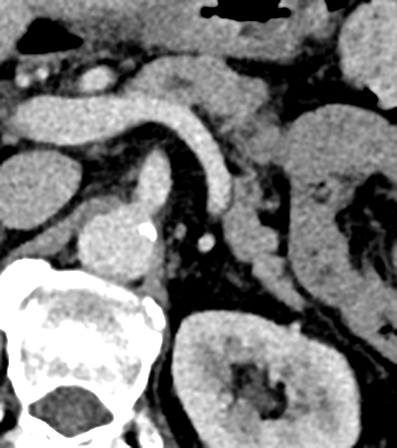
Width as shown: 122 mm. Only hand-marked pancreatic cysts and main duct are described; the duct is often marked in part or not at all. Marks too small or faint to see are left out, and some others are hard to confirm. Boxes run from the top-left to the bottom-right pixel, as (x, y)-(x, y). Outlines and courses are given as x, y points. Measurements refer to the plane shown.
CT of the pancreas, axial image, 4 mm slab, window level 60, width 250 HU.
On this image: No pancreatic cyst is seen on this slice. The main duct crosses this plane, about 4 mm in diameter. Main duct: (175, 81).
Conclusion: Main pancreatic duct up to about 4 mm in this view.